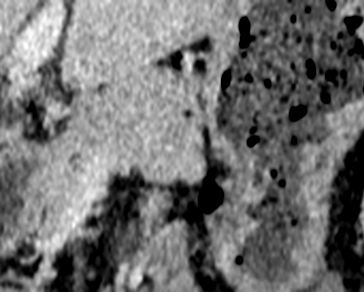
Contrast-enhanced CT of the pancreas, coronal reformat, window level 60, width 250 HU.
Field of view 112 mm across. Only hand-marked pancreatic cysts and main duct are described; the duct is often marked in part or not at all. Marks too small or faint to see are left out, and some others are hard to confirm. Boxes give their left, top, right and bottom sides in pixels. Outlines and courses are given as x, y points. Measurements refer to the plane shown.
{"cysts": "This plane shows a cyst in the pancreas, about 3 mm.", "main duct": "The main duct crosses this plane, about 3 mm wide.", "position": "Position of the cyst: (187, 112). Main duct at (75, 156).", "impression": "3 mm cyst in the pancreas. Main pancreatic duct up to about 3 mm in this view."}